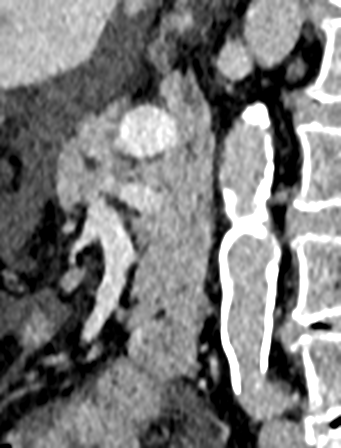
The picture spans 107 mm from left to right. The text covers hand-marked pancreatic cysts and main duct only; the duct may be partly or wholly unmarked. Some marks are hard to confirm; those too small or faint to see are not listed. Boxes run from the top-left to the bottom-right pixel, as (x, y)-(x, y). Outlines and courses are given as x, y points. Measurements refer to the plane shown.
Portal venous phase CT of the upper abdomen, sagittal reconstruction, 2 mm slab, field limited to the pancreas and its surroundings, soft-tissue window.
FINDINGS: No pancreatic cyst is seen on this plane. The main pancreatic duct is cut across, about 4 mm wide. Position of the main duct: (90, 162).
Conclusion: Main pancreatic duct up to about 4 mm in this view.